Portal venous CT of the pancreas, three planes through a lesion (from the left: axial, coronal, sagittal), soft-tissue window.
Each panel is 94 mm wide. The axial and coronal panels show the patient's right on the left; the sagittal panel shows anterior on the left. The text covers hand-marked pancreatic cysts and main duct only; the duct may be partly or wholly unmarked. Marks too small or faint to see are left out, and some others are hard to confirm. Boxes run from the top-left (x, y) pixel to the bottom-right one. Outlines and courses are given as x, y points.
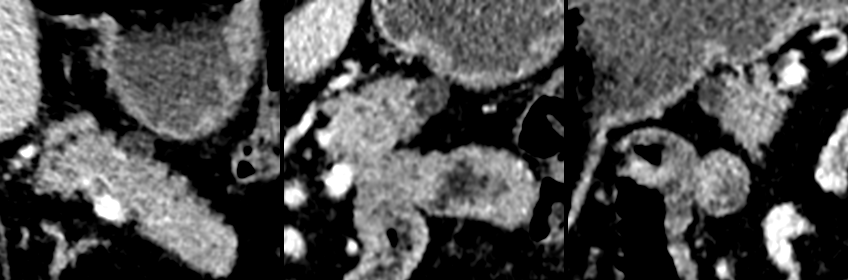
Description: All three panels show a cyst in the pancreas. Dimensions on these planes: 12 (transverse) x 10 (AP) x 14 (craniocaudal) mm. Its attenuation is about 0 HU. The main pancreatic duct is visible on the coronal and sagittal panels, about 2 mm in diameter. Cyst on the axial panel: (121, 132) to (153, 157). Cyst on the coronal panel: (415, 77) to (449, 117). Position of the cyst on the sagittal panel: (699, 76) to (727, 110).
Impression: 14 mm cyst in the pancreas.